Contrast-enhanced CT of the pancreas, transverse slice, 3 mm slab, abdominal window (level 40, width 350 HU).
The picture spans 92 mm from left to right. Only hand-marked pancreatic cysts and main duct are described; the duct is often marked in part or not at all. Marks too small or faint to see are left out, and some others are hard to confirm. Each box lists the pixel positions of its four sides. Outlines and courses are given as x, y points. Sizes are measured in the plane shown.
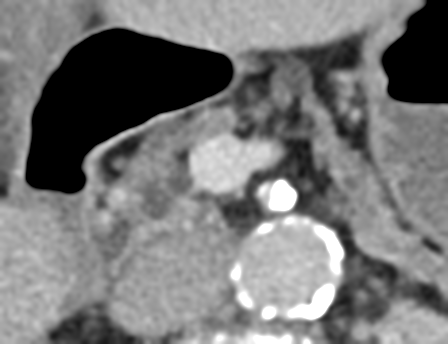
- Cysts: Two pancreatic cysts are seen on this slice. They are listed from left to right on the picture. The first measures about 8 by 6 mm. The second is about 10 x 5 mm.
- Position: First cyst: left=280, top=59, right=308, bottom=94. Outline of the second cyst: (346, 178) (352, 179) (354, 184) (343, 204) (323, 209) (314, 203) (315, 199) (323, 195) (333, 183).
- Impression: Two cystic lesions of the pancreas on this image.